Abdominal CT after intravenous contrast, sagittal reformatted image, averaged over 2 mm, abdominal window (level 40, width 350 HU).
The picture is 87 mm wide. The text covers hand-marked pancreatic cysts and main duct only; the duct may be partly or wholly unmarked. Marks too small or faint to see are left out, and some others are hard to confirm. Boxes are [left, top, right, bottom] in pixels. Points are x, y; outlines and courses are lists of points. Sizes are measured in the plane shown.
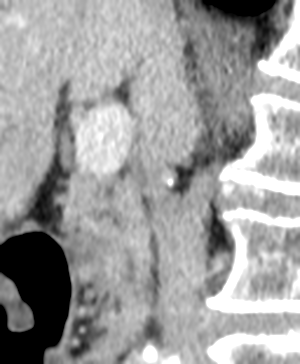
{"cysts": "A cystic lesion is seen in the pancreas; it measures about 4 mm here.", "position": "Position of the cyst: (109, 191).", "impression": "Pancreatic cystic lesion."}